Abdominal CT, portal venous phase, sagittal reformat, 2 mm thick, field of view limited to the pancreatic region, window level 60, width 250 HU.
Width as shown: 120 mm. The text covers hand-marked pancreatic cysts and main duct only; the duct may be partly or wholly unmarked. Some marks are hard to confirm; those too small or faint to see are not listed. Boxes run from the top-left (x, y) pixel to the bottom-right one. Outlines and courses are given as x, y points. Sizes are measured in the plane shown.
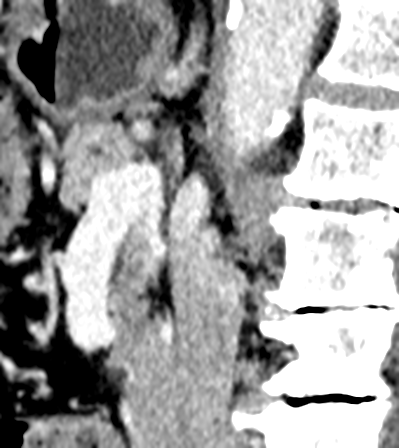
{"cysts": "No pancreatic cyst is seen on this plane.", "main duct": "The main pancreatic duct is cut across, about 3 mm in caliber.", "position": "Main duct: (96, 150).", "impression": "Main duct up to about 3 mm wide where seen."}